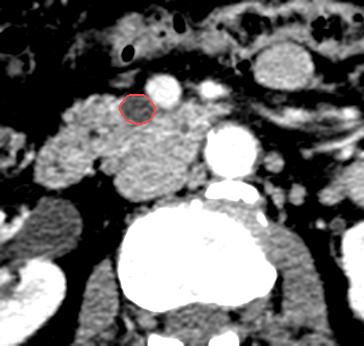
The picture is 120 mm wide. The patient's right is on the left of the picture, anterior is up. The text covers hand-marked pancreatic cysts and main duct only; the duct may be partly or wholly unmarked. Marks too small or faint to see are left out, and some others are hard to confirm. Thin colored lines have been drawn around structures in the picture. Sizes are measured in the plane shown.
Portal venous CT of the pancreas, axial slice, 3 mm slab, window level 50, width 250 HU.
Findings: The structure outlined in red is a cystic lesion of the pancreas. Pancreatic cystic lesion, about 11 by 9 mm in this plane. Its attenuation is about 10 HU.
Summary: Pancreatic cystic lesion.